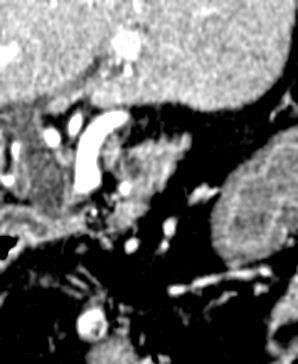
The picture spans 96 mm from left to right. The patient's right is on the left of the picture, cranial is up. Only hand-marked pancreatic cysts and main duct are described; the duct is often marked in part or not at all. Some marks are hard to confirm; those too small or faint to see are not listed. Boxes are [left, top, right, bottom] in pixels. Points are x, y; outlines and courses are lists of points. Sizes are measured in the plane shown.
CT of the pancreas, coronal reconstruction, field limited to the pancreas and its surroundings, soft-tissue window.
FINDINGS: This plane shows a cyst in the pancreas, about 7 by 6 mm. Cyst at [123, 157, 141, 177].
Conclusion: Pancreatic cyst.